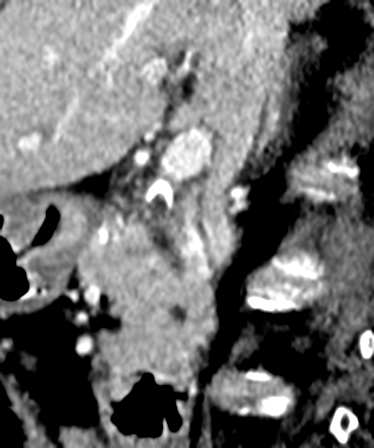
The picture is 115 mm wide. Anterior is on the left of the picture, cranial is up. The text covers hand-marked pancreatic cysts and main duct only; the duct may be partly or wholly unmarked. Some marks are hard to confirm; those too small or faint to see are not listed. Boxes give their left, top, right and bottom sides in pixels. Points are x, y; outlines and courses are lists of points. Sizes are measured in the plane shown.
Abdominal CT, portal venous phase, sagittal reformatted image, 2 mm slab, soft-tissue window.
{"cysts": "No pancreatic cyst is seen on this plane.", "main duct": "The main pancreatic duct is cut across, about 4 mm wide.", "position": "Main duct at (179, 313).", "impression": "Main pancreatic duct up to about 4 mm in this view."}